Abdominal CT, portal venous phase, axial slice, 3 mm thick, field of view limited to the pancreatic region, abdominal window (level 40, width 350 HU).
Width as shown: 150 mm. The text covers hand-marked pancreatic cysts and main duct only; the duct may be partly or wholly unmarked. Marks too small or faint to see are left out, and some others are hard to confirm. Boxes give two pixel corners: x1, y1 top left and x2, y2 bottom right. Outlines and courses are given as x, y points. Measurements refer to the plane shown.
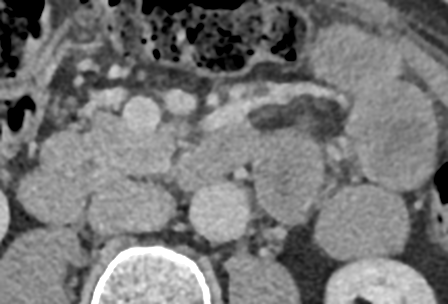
FINDINGS: This slice does not pass through a cyst. The main duct crosses this plane, about 3 mm in diameter. Position of the main duct: (89, 162).
Summary: Main duct up to about 3 mm wide where seen.